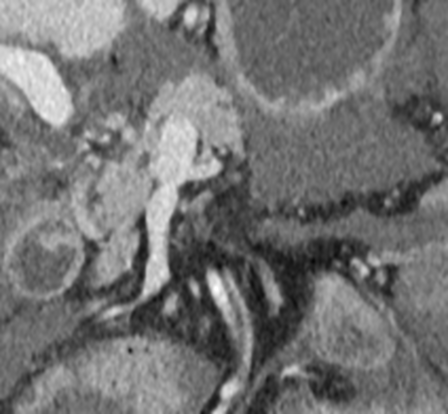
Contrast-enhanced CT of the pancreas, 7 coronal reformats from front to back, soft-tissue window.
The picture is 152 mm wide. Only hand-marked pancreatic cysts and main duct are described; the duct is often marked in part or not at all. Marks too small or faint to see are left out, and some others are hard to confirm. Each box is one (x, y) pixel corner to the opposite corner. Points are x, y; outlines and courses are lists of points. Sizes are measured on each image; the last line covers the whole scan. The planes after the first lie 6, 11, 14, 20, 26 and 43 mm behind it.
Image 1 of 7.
No pancreatic cyst is seen on this plane. The main pancreatic duct meets this plane in two places, about 4 mm in caliber. Position of the first duct segment: (144, 159). Second duct segment: (225, 107).
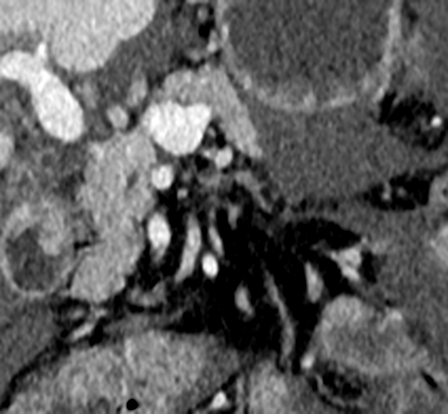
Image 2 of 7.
The main duct crosses this plane, about 4 mm in diameter. Main duct: (131, 181).
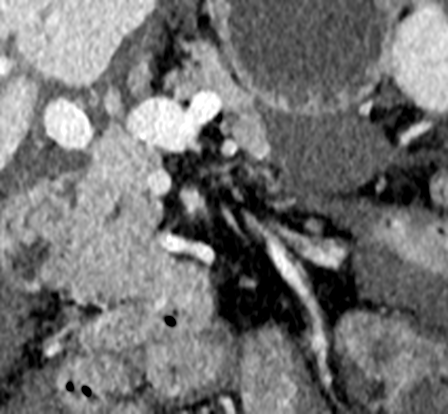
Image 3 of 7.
Pancreatic cystic lesion, about 5 mm in this plane. The main pancreatic duct meets this plane in two places, about 3 mm wide. Cyst: (226, 112) to (237, 126). Course of the first duct segment: 110,218 118,204. Second duct segment: (242, 109).
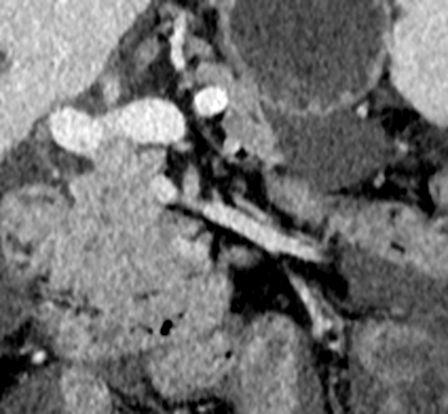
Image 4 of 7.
The main pancreatic duct is cut across, about 2 mm in caliber. Main duct: (252, 115).
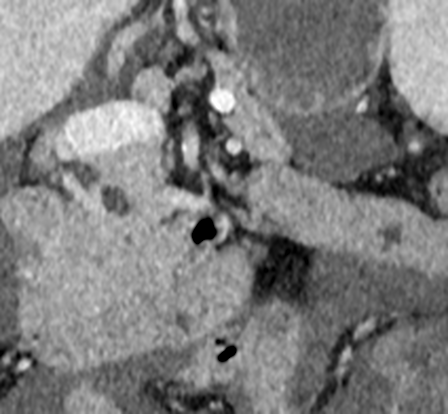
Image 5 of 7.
There is a pancreatic cystic lesion, measuring about 13 by 8 mm on this plane. It measures about 5 HU. The main pancreatic duct is cut across, about 3 mm wide. Outline of the cyst: 104,184 116,186 122,190 130,205 130,209 126,214 119,215 113,211 109,211 105,207 101,196 101,187. Position of the main duct: (265, 133).
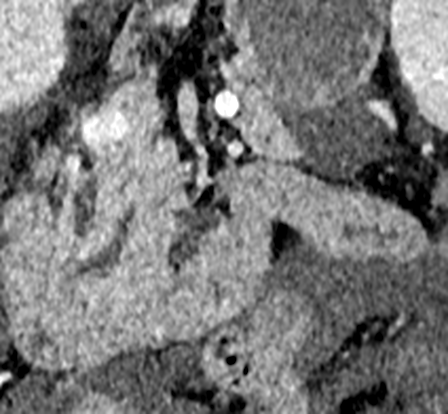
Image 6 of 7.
The main duct is cut in two separate segments on this plane, about 3 mm in caliber. Position of the first duct segment: (112, 255). Position of the second duct segment: (269, 139).
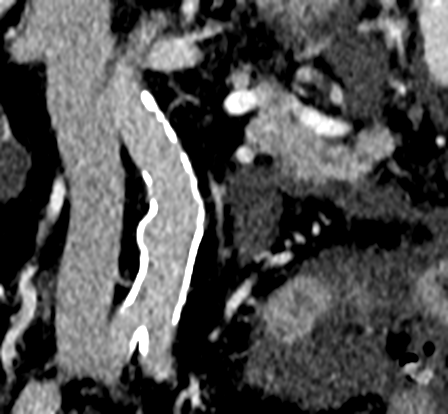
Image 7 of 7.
No pancreatic cyst is seen on this plane. The main duct crosses this plane, about 3 mm in diameter. Main duct at (326, 159).
IMPRESSION: Two cystic lesions of the pancreas, the largest 16 mm. Main pancreatic duct up to about 4 mm.